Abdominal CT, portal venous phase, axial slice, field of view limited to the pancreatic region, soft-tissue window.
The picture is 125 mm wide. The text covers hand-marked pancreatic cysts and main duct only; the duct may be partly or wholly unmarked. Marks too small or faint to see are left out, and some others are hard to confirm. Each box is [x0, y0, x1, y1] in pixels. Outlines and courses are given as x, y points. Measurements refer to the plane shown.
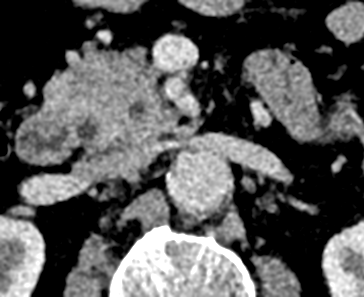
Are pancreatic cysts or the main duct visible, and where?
The main duct crosses this plane, about 6 mm in caliber. Main duct at (137, 109).